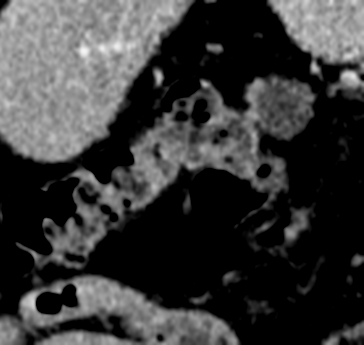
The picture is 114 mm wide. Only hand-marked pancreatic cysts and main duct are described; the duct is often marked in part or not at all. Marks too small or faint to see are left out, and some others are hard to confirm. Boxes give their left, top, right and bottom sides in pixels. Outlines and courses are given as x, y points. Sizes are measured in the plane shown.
Portal venous CT of the pancreas, sagittal reconstruction, averaged over 2 mm, field of view limited to the pancreatic region, window level 60, width 250 HU.
There is a pancreatic cyst, measuring about 20 by 17 mm on this plane. It measures about 10 HU. Cyst: left=257, top=79, right=310, bottom=141.